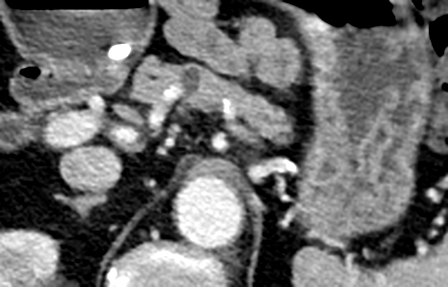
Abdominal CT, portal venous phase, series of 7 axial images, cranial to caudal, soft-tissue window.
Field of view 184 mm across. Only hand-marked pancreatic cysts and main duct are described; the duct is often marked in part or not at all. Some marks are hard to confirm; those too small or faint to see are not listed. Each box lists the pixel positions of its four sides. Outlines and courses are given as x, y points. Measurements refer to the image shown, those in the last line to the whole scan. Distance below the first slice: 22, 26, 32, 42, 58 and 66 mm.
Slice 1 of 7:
Pancreatic cyst, about 12 by 8 mm in this plane. The main duct crosses this plane, about 3 mm in diameter. Position of the cyst: left=180, top=68, right=198, bottom=94. Position of the main duct: (151, 77).
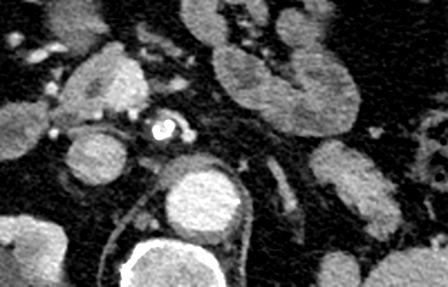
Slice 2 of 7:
No pancreatic cyst is seen on this slice. The main pancreatic duct is cut across, about 5 mm wide. Main duct: (94, 86).
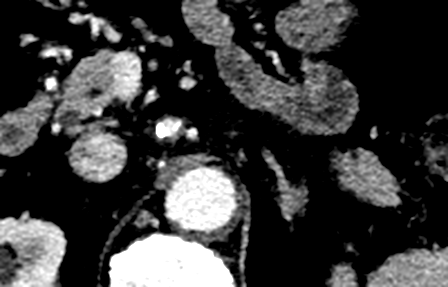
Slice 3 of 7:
No pancreatic cyst is seen on this slice. The main duct crosses this plane, about 5 mm in diameter. Main duct: (93, 92).
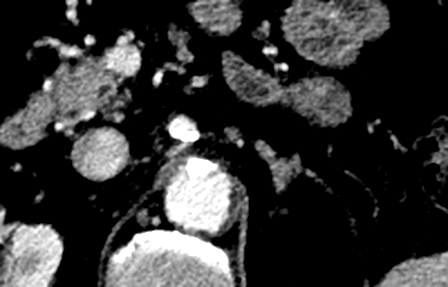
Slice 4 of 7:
No pancreatic cyst is seen on this slice. The main pancreatic duct is cut across, about 5 mm in caliber. Main duct at (103, 89).
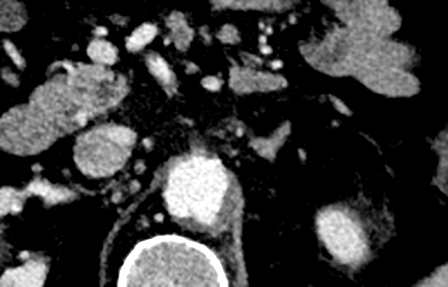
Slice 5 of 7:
Pancreatic cyst, about 9 by 6 mm in this plane. Position of the cyst: left=94, top=80, right=108, bottom=100.
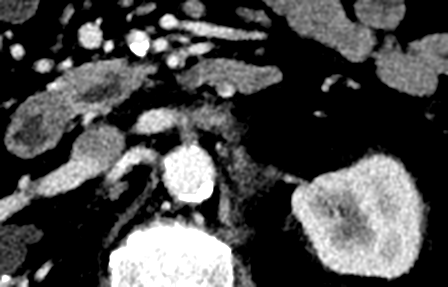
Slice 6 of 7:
A cyst is seen in the pancreas; it measures about 2.1 x 1.0 cm here. The edge of the cyst runs through (109, 72) (118, 74) (121, 77) (119, 81) (122, 88) (118, 96) (105, 98) (98, 102) (88, 102) (77, 99) (77, 97) (82, 92) (91, 86) (109, 82) (112, 79) (107, 77) (107, 74).
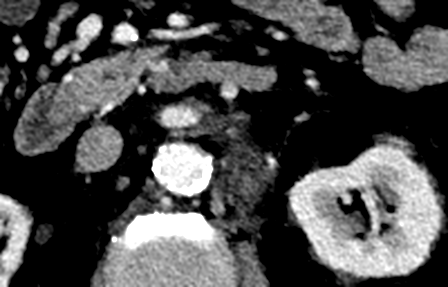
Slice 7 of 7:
There is a pancreatic cyst, measuring about 6 by 3 mm on this slice. Cyst: left=102, top=72, right=114, bottom=79.
IMPRESSION: Four pancreatic cysts; the largest measures up to 24 mm. Main pancreatic duct up to about 5 mm.